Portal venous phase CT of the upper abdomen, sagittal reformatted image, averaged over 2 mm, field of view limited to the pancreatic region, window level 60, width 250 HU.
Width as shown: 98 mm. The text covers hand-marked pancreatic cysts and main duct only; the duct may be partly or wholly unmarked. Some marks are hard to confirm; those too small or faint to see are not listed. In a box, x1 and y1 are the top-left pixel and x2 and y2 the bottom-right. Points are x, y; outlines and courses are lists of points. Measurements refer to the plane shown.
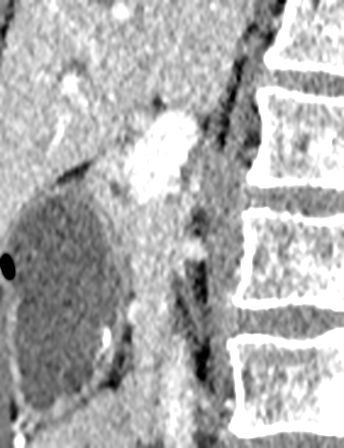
No pancreatic cyst is seen on this plane. The main duct crosses this plane, about 3 mm in caliber. Main duct at (117, 191).